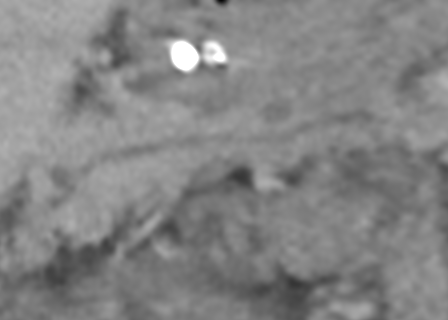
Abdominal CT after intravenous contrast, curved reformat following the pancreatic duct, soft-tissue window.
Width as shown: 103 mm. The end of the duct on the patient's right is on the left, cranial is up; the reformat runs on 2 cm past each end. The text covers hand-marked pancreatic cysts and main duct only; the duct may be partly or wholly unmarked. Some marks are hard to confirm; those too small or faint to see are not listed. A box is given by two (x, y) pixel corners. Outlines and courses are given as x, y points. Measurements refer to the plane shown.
Findings: Pancreatic cyst, about 8 x 5 mm in this plane. It lies cranial to the duct, in the left third of the reformat. It comes within 1 mm of the main duct here. The longest visible stretch of the main duct spans about 35 mm, with two further segments on this reformat; it is about 3 mm in diameter. Cyst: (49, 161)-(70, 191). First duct segment at (55, 203). The second duct segment runs through (86, 168) (120, 155) (155, 147) (192, 141) (228, 138). Course of the third duct segment: (266, 139) (300, 129) (334, 117) (369, 116).
Impression: Pancreatic cyst, up to 8 mm. Main duct up to about 3 mm wide where seen.